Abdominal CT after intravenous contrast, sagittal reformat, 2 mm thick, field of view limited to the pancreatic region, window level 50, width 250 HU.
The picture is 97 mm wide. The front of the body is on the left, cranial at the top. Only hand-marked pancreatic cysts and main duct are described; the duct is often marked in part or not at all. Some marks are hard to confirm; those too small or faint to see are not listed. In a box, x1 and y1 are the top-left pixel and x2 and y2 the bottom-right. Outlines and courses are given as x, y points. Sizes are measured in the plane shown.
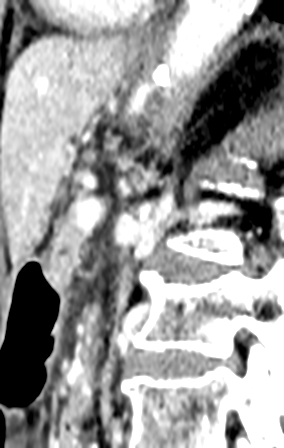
On this image: No pancreatic cyst is seen on this plane. The main duct crosses this plane, about 2 mm in caliber. Main duct: (63, 252).
Summary: Main pancreatic duct up to about 2 mm in this view.